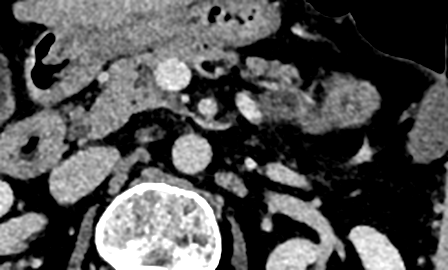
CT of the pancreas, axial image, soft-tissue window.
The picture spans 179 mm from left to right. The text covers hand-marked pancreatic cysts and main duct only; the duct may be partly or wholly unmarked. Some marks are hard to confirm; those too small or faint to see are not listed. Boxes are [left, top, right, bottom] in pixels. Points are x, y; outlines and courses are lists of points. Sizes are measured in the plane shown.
- Cysts: A cyst is seen in the pancreas; it measures about 14 x 7 mm here.
- Position: Cyst at [267, 90, 300, 110].
- Impression: Pancreatic cyst.